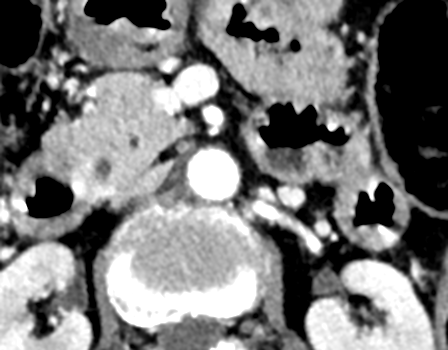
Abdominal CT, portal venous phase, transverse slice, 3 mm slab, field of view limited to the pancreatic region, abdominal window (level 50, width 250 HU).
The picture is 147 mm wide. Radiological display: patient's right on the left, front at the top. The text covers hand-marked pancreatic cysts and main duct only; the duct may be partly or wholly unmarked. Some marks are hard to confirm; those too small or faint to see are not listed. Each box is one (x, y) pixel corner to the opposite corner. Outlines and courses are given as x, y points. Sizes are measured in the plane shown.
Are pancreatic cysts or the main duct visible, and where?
The main duct crosses this plane, about 3 mm in diameter. Position of the main duct: (133, 142).